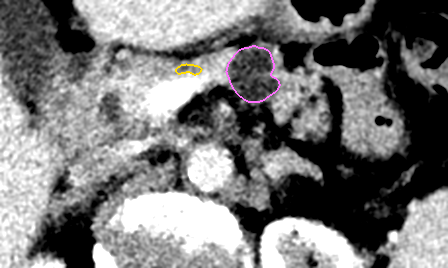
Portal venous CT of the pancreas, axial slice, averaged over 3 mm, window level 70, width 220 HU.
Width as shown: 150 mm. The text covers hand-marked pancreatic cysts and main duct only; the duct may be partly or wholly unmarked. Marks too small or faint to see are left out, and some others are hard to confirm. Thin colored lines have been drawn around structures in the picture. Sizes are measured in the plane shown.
Findings: The pink outline marks a pancreatic cyst. The structure outlined in yellow is the main pancreatic duct. There is a pancreatic cyst, measuring about 18 x 17 mm on this slice. Its attenuation is about 15 HU. The main pancreatic duct runs in this plane for about 8 mm, about 3 mm in diameter.
Impression: Cyst in the pancreas. Main pancreatic duct up to about 3 mm in this view.